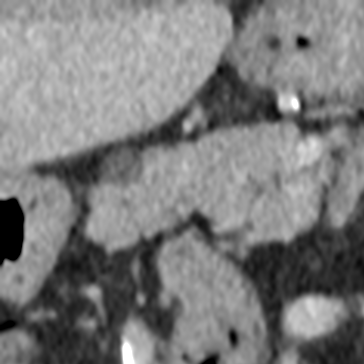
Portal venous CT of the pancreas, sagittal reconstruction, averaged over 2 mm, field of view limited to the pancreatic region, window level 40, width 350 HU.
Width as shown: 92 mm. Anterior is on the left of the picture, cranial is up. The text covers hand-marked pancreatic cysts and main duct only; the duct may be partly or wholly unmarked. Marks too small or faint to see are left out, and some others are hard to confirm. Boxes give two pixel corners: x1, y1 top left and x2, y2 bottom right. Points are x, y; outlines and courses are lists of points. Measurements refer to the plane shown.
- Cysts: Pancreatic cystic lesion, about 11 x 9 mm in this plane.
- Measurements: It measures about 10 HU. The distance from it to the main pancreatic duct is about 3 mm.
- Main duct: The main pancreatic duct is cut across, about 2 mm in diameter.
- Position: Position of the cyst: x1=102 y1=148 x2=142 y2=186. Position of the main duct: (124, 202).
- Impression: Pancreatic cystic lesion, up to 11 mm. Main duct up to about 2 mm wide where seen.